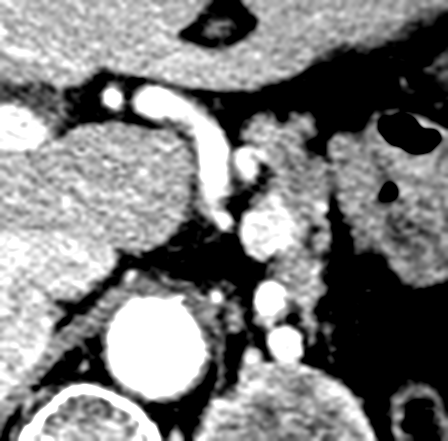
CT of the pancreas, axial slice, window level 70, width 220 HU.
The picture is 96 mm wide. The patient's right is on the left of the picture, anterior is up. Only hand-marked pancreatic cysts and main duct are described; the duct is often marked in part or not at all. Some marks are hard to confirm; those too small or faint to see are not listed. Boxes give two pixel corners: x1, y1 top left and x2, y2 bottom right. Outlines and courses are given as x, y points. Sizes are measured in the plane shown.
- Cysts: No pancreatic cyst is seen on this slice.
- Main duct: The main pancreatic duct runs in this plane for about 8 mm, about 2 mm wide.
- Position: The main duct runs through 279,145 288,167.
- Impression: Main pancreatic duct up to about 2 mm in this view.